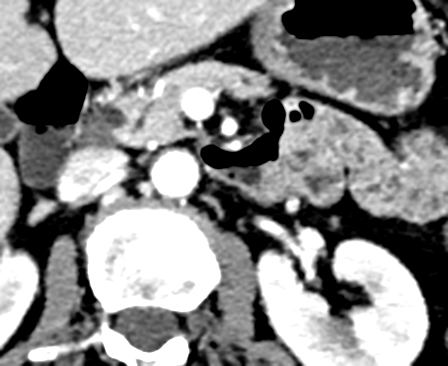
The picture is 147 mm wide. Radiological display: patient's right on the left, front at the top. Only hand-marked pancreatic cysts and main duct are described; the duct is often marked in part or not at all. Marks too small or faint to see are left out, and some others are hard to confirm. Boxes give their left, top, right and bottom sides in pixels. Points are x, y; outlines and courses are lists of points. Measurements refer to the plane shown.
Portal venous phase CT of the upper abdomen, axial slice, averaged over 3 mm, soft-tissue window.
Description: No pancreatic cyst is seen on this slice. The main pancreatic duct runs in this plane for about 12 mm, about 3 mm in caliber. Course of the main duct: (137, 126) (150, 105).
Summary: Main duct up to about 3 mm wide where seen.